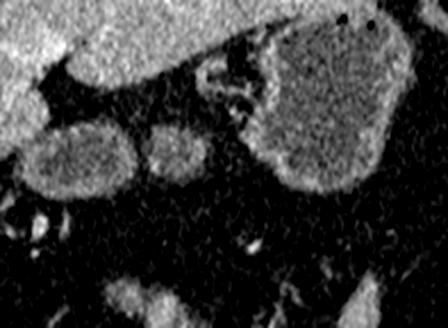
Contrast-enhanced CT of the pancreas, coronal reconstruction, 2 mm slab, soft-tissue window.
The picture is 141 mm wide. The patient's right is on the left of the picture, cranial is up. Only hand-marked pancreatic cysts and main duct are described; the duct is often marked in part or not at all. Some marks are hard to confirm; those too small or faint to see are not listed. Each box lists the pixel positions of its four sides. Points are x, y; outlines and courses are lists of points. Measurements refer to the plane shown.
FINDINGS: This plane shows a cystic lesion in the pancreas, about 13 by 10 mm. Cyst at left=157, top=138, right=191, bottom=171.
Conclusion: Pancreatic cystic lesion.